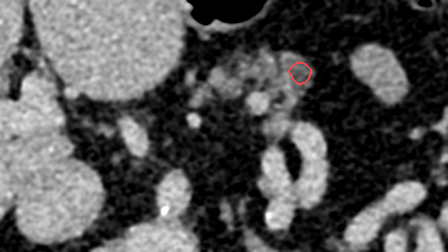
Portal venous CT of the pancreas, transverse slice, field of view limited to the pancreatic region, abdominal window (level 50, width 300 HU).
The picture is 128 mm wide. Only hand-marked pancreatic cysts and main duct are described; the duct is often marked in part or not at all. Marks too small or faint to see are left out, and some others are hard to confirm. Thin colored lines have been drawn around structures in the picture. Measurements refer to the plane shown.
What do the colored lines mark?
The structure outlined in red is a cystic lesion of the pancreas. Pancreatic cystic lesion, about 6 mm in this plane.